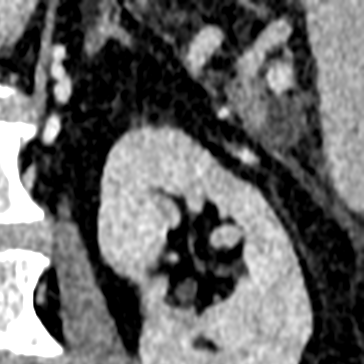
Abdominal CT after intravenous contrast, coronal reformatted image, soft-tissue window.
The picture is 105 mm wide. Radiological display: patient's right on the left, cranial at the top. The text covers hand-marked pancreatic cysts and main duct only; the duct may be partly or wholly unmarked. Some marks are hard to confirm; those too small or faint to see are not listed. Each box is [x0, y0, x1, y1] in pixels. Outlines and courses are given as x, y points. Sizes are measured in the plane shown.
- Cysts: This plane shows a cyst in the pancreas, about 1.7 x 1.4 cm.
- Measurements: Its attenuation is about 5 HU.
- Position: Cyst at [260, 94, 308, 149].
- Impression: Pancreatic cyst, up to 17 mm.